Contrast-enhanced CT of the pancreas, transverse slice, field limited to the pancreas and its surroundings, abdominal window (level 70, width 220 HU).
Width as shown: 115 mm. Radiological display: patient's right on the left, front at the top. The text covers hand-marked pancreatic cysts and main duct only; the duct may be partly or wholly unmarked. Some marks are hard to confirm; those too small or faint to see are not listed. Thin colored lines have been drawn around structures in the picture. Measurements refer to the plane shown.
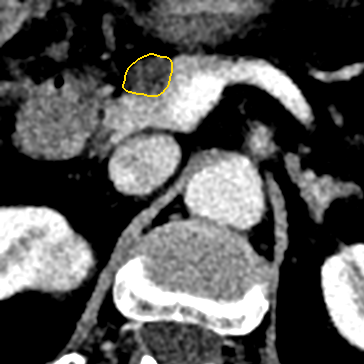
Description: The structure outlined in yellow is a cystic lesion of the pancreas. A cystic lesion is seen in the pancreas; it measures about 1.7 x 1.2 cm here. It measures about 15 HU.
Summary: Pancreatic cystic lesion.